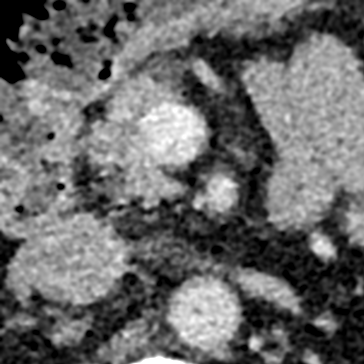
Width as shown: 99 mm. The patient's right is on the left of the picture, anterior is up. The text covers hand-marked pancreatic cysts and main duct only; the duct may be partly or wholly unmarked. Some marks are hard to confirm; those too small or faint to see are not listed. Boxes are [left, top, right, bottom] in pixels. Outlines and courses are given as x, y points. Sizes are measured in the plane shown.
Portal venous CT of the pancreas, axial slice, averaged over 3 mm, abdominal window (level 40, width 350 HU).
- Cysts: Pancreatic cyst, about 8 mm in this plane.
- Position: Cyst at [151, 59, 179, 82].
- Impression: Pancreatic cyst.